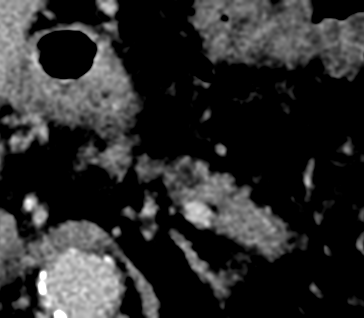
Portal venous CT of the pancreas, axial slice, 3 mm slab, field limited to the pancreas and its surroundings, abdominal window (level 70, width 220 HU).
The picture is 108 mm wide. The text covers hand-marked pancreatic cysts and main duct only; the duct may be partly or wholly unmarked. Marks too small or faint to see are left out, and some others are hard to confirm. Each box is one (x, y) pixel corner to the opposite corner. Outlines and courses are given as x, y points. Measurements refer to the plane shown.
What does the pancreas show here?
There is a pancreatic cyst, measuring about 8 by 5 mm on this slice. Position of the cyst: (176, 168) to (201, 187).